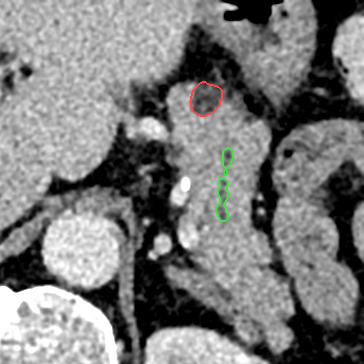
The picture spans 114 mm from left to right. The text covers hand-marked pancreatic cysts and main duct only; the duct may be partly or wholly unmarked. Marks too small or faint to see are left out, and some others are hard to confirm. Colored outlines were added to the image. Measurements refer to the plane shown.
CT of the pancreas, axial image, field of view limited to the pancreatic region, abdominal window (level 50, width 250 HU).
The structure outlined in red is a cystic lesion of the pancreas. The green outline marks the main pancreatic duct. A cyst is seen in the pancreas; it measures about 11 by 9 mm here. Its attenuation is about 5 HU. The main pancreatic duct meets this plane in two places, about 3 mm wide.